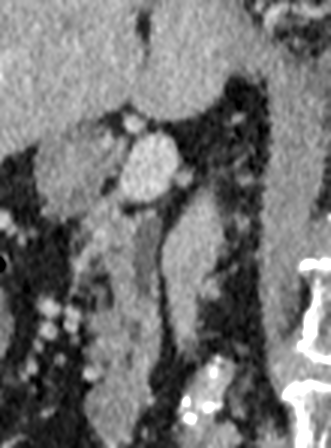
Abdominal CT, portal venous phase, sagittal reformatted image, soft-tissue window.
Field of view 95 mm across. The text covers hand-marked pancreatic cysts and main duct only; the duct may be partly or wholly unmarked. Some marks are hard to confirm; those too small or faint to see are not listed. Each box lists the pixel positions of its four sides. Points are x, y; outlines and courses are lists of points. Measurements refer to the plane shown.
Findings: A cystic lesion is seen in the pancreas; it measures about 4 mm here. Cyst at (105, 363).
IMPRESSION: Pancreatic cystic lesion.